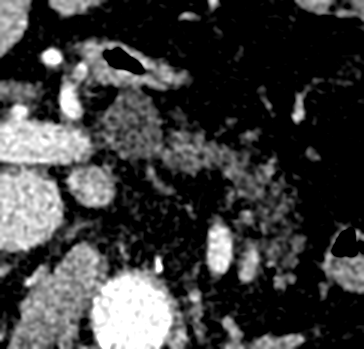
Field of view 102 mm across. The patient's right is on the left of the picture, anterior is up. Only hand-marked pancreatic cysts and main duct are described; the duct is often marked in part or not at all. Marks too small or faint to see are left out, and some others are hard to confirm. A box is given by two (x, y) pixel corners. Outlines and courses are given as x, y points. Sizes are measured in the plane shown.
Contrast-enhanced CT of the pancreas, axial image, field of view limited to the pancreatic region, soft-tissue window.
{"cysts": "This slice shows a cyst in the pancreas, about 20 by 15 mm.", "measurements": "Its attenuation is about 10 HU.", "position": "Position of the cyst: (107, 92)-(161, 160).", "impression": "Pancreatic cyst."}